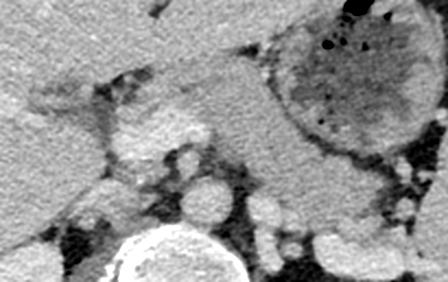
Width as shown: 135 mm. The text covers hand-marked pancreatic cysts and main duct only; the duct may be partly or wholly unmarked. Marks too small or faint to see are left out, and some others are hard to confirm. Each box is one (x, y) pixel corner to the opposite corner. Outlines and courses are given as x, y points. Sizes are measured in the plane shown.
Contrast-enhanced CT of the pancreas, axial slice, abdominal window (level 50, width 300 HU).
This slice does not pass through a cyst. The main duct is cut in three separate segments on this slice, 1 to 3 mm in diameter. Position of the first duct segment: (183, 89). Second duct segment at (219, 78). Course of the third duct segment: 271,148 274,155.